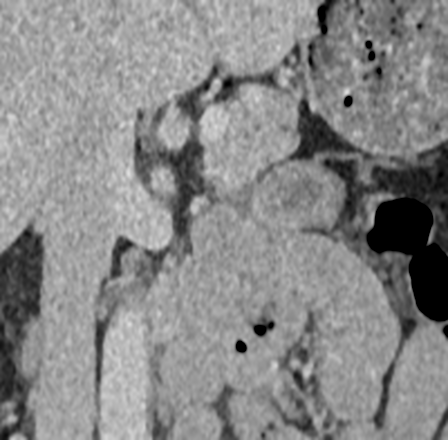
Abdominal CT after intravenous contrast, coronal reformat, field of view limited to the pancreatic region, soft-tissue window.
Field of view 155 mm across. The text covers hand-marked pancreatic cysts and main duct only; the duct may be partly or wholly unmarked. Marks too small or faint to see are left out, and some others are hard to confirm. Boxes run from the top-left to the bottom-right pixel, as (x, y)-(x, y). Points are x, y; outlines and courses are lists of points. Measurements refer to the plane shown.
No pancreatic cyst is seen on this plane. The main pancreatic duct is cut across, about 2 mm in diameter. Position of the main duct: (258, 127).